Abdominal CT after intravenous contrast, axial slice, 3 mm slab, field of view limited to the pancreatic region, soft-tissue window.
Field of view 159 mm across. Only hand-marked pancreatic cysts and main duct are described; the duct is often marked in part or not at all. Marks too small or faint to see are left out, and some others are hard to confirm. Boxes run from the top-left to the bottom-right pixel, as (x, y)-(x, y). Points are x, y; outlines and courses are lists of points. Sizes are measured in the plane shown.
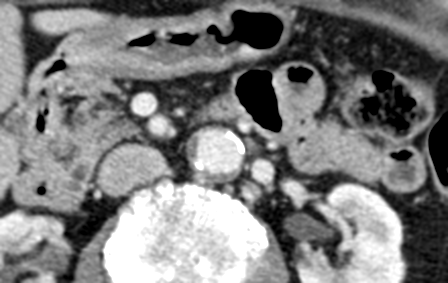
FINDINGS: This slice shows three cystic areas. They are listed from left to right, the upper first where one lies above another. The first is about 4 mm. The second measures about 7 x 4 mm. The third measures about 5 mm. The second and third are parts of one lesion that join on other planes. The second and third are under 3 mm apart and together measure about 13 x 5 mm. First area: (74, 118). Second area: (63, 147)-(73, 165). Third area: (74, 169)-(80, 183).
Summary: Two pancreatic cysts in this view.